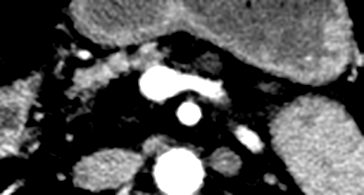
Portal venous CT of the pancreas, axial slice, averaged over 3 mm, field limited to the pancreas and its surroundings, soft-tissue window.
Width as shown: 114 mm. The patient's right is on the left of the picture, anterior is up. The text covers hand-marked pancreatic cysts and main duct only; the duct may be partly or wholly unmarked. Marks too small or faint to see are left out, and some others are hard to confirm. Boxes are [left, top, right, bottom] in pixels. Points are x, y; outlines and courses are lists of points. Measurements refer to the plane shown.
On this image: This slice shows a cystic lesion in the pancreas, about 8 by 6 mm. Outline of the cyst: 205,53 214,53 218,56 220,60 220,68 218,71 207,71 197,65 197,59.
Impression: Cystic lesion in the pancreas.